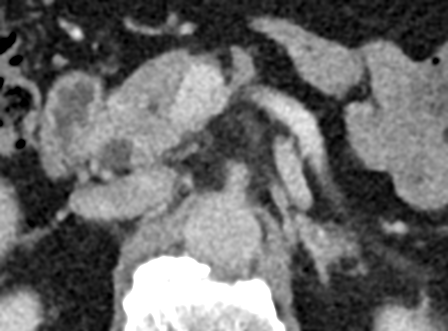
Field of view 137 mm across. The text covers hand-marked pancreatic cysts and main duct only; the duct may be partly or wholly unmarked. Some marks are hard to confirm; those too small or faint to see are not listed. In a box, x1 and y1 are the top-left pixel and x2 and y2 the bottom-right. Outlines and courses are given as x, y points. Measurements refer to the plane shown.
Abdominal CT after intravenous contrast, axial slice, averaged over 3 mm, abdominal window (level 40, width 350 HU).
Description: The main duct crosses this plane, about 3 mm wide. Position of the main duct: (152, 106).
Impression: Main pancreatic duct up to about 3 mm in this view.